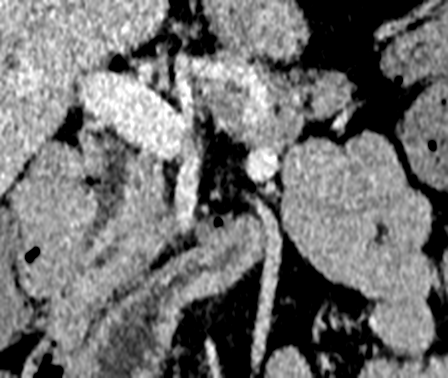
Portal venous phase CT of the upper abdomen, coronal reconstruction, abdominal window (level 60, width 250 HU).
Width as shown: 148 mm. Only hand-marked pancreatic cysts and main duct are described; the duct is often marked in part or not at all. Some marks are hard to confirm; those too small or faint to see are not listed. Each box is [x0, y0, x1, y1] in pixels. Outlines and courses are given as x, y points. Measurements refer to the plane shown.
On this image: The main duct is cut in three separate segments on this plane, about 4 mm in caliber. First duct segment: (80, 269). Second duct segment: (99, 260). Third duct segment at (277, 108).
IMPRESSION: Main pancreatic duct up to about 4 mm in this view.